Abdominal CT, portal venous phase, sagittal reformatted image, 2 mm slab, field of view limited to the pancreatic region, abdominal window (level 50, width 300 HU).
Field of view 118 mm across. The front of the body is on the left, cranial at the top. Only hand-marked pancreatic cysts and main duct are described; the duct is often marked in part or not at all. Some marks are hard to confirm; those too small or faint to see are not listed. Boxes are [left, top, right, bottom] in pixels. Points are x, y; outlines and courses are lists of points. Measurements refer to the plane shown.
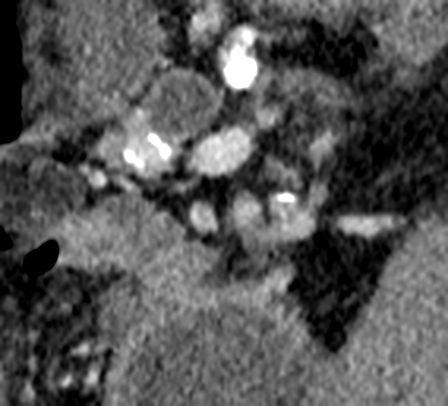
- Cysts: This plane shows a cyst in the pancreas, about 2.0 x 1.7 cm.
- Measurements: Its attenuation is about 15 HU.
- Position: Outline of the cyst: 178,71 196,77 203,86 213,88 220,97 214,106 214,116 205,128 183,132 172,138 166,138 154,131 148,123 149,101 157,93 157,87 164,78.
- Impression: Pancreatic cyst, up to 20 mm.